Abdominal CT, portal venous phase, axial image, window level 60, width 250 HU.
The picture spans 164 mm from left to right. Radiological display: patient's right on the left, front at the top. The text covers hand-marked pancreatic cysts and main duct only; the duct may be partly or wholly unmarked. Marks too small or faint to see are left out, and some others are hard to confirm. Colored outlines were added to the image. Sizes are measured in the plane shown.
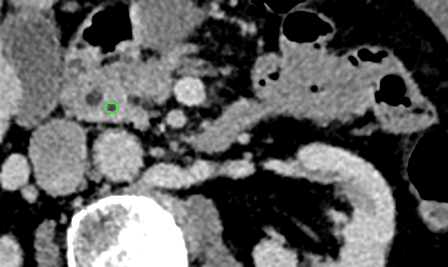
Findings: The green outline marks the main pancreatic duct. The main pancreatic duct is cut across, about 3 mm in diameter.
IMPRESSION: Main duct up to about 3 mm wide where seen.